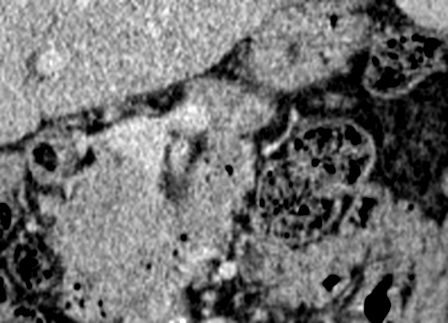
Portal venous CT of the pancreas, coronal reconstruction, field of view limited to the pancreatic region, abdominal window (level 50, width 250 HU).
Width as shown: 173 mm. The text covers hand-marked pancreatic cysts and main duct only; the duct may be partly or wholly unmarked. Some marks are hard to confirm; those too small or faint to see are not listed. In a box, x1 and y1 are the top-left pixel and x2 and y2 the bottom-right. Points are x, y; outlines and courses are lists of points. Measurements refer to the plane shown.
No pancreatic cyst is seen on this plane. The main duct crosses this plane, about 3 mm wide. Main duct at (118, 160).